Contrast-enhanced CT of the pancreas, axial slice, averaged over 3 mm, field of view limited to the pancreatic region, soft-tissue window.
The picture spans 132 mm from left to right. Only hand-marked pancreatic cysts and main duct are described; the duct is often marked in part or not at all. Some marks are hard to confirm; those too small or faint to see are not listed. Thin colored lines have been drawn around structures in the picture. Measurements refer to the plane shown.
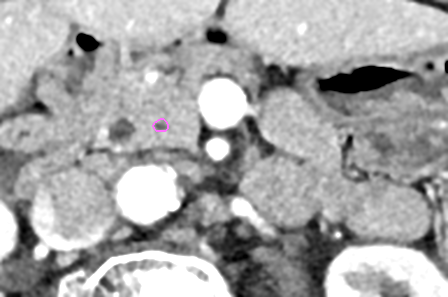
On this image: The pink outline marks the main pancreatic duct. No pancreatic cyst is seen on this slice. The main duct crosses this plane, about 4 mm in diameter.
Impression: Main duct up to about 4 mm wide where seen.